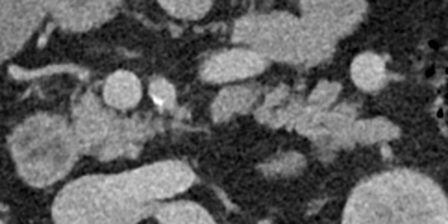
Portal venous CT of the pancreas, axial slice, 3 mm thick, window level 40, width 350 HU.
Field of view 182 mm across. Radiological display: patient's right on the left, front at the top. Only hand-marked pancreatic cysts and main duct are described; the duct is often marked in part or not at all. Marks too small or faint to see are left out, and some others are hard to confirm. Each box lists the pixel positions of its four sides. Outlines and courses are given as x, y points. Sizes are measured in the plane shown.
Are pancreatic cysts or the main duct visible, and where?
A cystic lesion is seen in the pancreas; it measures about 12 by 7 mm here. Position of the cyst: left=317, top=134, right=333, bottom=163.